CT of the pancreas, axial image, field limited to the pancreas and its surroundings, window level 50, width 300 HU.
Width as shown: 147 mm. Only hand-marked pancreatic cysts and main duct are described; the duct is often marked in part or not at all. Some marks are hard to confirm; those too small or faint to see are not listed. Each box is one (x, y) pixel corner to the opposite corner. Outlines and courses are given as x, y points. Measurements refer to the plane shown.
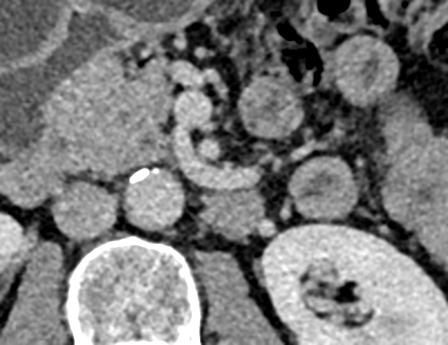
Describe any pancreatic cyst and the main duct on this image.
No pancreatic cyst is seen on this slice. The main pancreatic duct is cut across, about 2 mm in diameter. Main duct at (123, 115).